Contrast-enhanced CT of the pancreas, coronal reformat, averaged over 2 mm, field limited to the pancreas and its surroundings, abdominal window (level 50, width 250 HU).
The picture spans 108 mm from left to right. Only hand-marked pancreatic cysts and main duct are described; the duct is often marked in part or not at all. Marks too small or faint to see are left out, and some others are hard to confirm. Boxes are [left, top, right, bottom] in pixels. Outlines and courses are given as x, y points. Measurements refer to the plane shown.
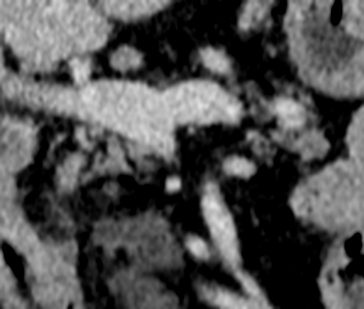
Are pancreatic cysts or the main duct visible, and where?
Pancreatic cyst, about 35 x 21 mm in this plane. It is cut off by the edge of the picture. Its attenuation is about 0 HU. Cyst: [96, 212, 180, 308].